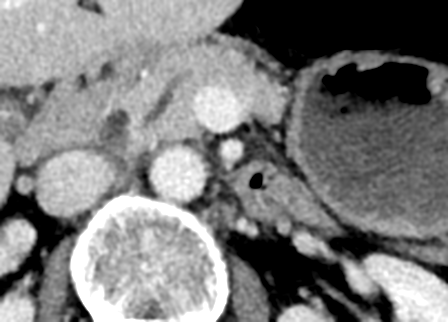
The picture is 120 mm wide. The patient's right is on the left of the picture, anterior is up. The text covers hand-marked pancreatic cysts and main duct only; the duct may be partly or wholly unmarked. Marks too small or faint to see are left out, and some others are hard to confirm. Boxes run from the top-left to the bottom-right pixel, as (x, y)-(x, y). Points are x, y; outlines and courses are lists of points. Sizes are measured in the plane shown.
Abdominal CT after intravenous contrast, axial image, averaged over 3 mm, abdominal window (level 60, width 250 HU).
Description: This slice does not pass through a cyst. The main pancreatic duct runs in this plane for about 20 mm, about 3 mm in diameter. The main duct runs through (149, 119) (163, 103) (182, 77).
Summary: Main pancreatic duct up to about 3 mm in this view.